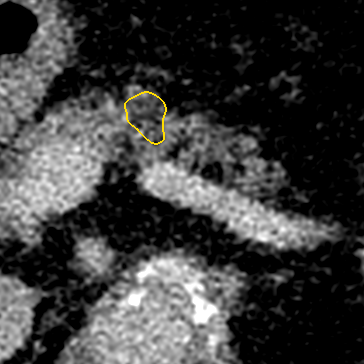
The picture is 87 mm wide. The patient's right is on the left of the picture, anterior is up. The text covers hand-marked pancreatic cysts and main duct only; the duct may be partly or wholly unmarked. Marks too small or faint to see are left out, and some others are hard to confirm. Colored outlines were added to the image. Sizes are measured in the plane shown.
Portal venous CT of the pancreas, transverse slice, 3 mm slab, field limited to the pancreas and its surroundings, abdominal window (level 60, width 250 HU).
{"outlines": "The structure outlined in yellow is a cystic lesion of the pancreas.", "cysts": "There is a pancreatic cystic lesion, measuring about 12 by 9 mm on this slice.", "measurements": "Its attenuation is about 10 HU.", "impression": "Cystic lesion in the pancreas."}